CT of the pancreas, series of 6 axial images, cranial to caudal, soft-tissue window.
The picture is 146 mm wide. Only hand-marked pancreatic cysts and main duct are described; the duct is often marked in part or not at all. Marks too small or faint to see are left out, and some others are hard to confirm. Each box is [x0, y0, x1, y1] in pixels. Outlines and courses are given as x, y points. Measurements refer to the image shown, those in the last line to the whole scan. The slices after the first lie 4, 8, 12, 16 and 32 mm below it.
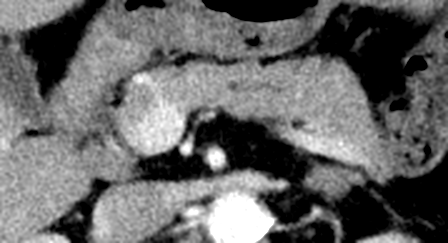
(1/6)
This slice does not pass through a cyst. The main pancreatic duct meets this plane in two places, about 2 mm in diameter. First duct segment at (233, 85). The second duct segment runs through 261,85 277,89.
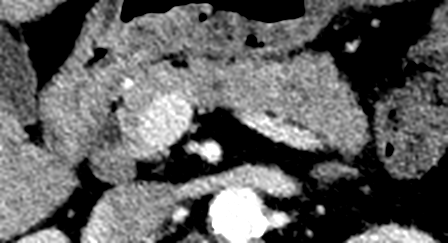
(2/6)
No pancreatic cyst is seen on this slice. The main duct crosses this plane, about 2 mm wide. Position of the main duct: (217, 85).
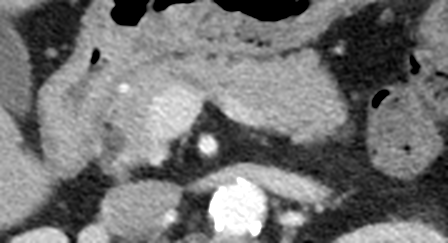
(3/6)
This slice does not pass through a cyst. The main pancreatic duct is cut across, about 3 mm in diameter. Main duct at (188, 78).
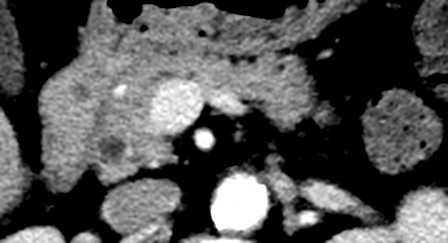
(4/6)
The main duct crosses this plane, about 3 mm in caliber. Position of the main duct: (163, 73).
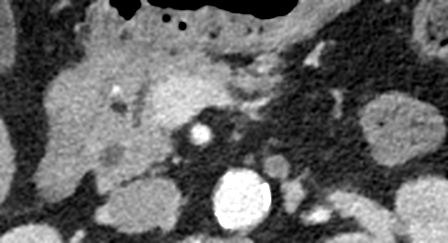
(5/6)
A cyst is seen in the pancreas; it measures about 6 by 4 mm here. The main duct can be followed for about 15 mm on this slice, about 3 mm wide. Cyst at [110, 101, 126, 114]. The main duct runs through 136,123 138,105 146,83.
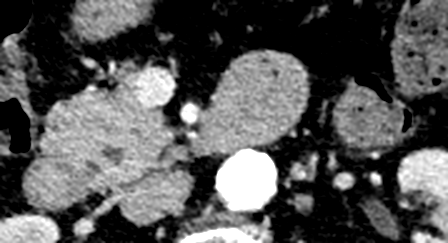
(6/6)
The main pancreatic duct is cut across, about 4 mm in diameter. Main duct at (115, 154).
IMPRESSION: The largest cyst measures up to 7 mm. The main duct measures up to about 4 mm.